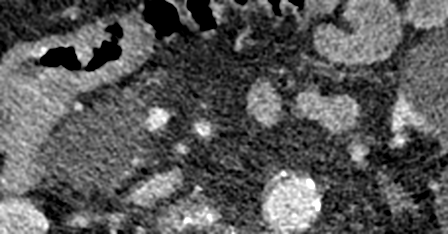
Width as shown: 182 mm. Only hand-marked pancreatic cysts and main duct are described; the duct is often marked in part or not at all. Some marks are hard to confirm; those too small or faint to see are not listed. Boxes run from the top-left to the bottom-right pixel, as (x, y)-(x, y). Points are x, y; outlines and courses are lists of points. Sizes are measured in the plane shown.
Portal venous phase CT of the upper abdomen, axial image, field of view limited to the pancreatic region, window level 40, width 350 HU.
{"cysts": "Pancreatic cyst, about 47 x 34 mm in this plane.", "measurements": "It measures about 0 HU.", "position": "Cyst: (39, 98)-(147, 190).", "impression": "Cyst in the pancreas."}